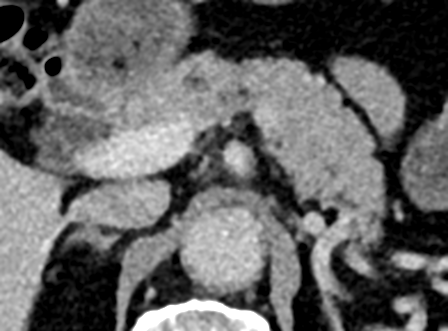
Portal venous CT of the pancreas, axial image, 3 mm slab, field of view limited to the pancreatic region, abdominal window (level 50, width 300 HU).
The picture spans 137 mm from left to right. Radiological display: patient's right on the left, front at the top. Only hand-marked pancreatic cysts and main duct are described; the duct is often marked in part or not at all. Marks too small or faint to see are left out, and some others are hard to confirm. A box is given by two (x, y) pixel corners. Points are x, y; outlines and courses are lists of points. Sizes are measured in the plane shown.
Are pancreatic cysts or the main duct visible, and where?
This slice does not pass through a cyst. The main duct crosses this plane, about 5 mm in caliber. Position of the main duct: (193, 80).